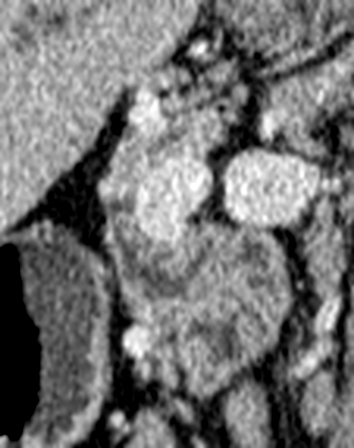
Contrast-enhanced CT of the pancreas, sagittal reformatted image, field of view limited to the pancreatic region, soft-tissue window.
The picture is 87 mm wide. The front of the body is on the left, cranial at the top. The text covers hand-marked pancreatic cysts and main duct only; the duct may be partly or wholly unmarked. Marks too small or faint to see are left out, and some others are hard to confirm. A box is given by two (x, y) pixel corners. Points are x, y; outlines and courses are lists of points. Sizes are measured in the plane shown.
This plane does not pass through a cyst. The main pancreatic duct runs in this plane for about 11 mm, about 3 mm wide. The main duct runs through (153, 150) (179, 131).